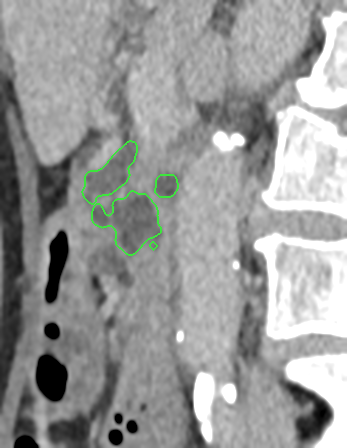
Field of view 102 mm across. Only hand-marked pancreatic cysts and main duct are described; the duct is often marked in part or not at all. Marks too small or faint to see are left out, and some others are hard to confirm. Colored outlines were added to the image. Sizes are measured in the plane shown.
Portal venous phase CT of the upper abdomen, sagittal reformat, field of view limited to the pancreatic region, window level 40, width 350 HU.
The structure outlined in green is a cystic lesion of the pancreas. One pancreatic cyst appears as three separate parts on this plane. From left to right on the picture: The first is about 22 by 9 mm. The second measures about 21 by 18 mm. The third is about 7 by 6 mm. The first and second are under 3 mm apart and together measure about 33 x 23 mm.